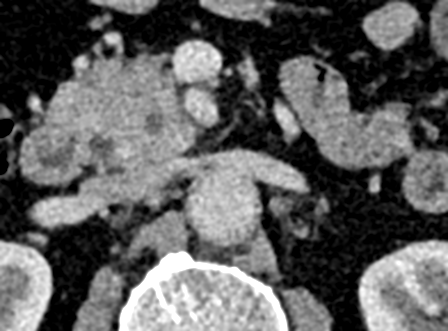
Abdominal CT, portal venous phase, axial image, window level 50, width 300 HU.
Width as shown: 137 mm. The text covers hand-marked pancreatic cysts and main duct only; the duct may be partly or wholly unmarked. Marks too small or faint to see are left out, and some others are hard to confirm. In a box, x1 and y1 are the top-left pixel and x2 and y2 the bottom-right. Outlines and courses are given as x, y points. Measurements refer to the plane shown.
A cystic lesion is seen in the pancreas; it measures about 4 mm here. The distance from it to the main pancreatic duct is about 7 mm. The main duct crosses this plane, about 6 mm in caliber. Cyst at (135, 94). Main duct at (154, 123).